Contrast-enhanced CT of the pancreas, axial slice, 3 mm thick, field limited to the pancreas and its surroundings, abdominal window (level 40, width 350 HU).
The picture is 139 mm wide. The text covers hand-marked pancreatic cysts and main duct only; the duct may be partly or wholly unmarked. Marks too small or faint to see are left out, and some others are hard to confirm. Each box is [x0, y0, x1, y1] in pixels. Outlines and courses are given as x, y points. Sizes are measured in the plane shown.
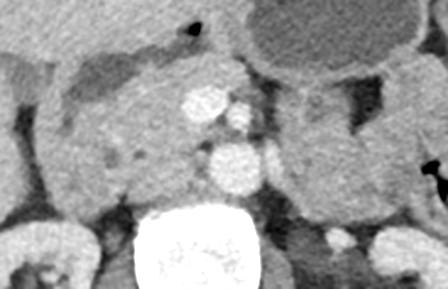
This slice does not pass through a cyst. The main pancreatic duct is cut across, about 3 mm in caliber. Position of the main duct: (137, 155).